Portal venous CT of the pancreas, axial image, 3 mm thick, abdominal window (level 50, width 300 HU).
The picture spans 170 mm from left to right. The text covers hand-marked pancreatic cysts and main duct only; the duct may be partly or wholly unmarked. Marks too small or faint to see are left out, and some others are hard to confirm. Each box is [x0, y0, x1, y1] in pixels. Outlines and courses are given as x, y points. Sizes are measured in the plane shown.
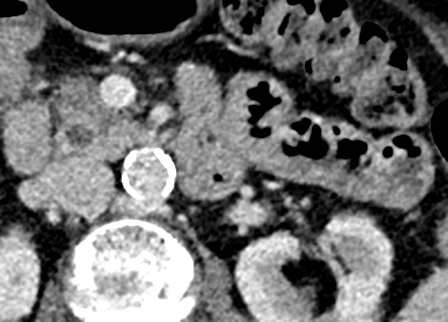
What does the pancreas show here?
No pancreatic cyst is seen on this slice. The main duct crosses this plane, about 4 mm wide. Main duct: (103, 131).